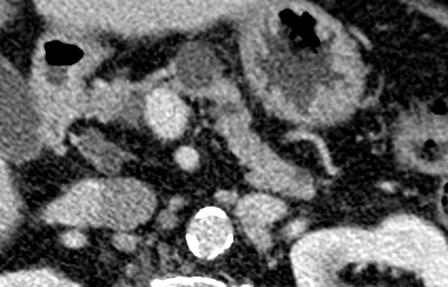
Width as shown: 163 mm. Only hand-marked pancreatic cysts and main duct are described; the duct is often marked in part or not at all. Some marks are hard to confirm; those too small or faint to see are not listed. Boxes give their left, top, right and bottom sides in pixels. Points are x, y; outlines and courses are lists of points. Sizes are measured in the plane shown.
Abdominal CT after intravenous contrast, transverse slice, averaged over 3 mm, field of view limited to the pancreatic region, window level 50, width 300 HU.
- Cysts: This slice shows two cysts in the pancreas. From left to right on the picture: The first is about 17 x 15 mm. The second measures about 6 by 5 mm.
- Measurements: The attenuation of the first is about 10 HU.
- Position: First cyst at left=175, top=47, right=215, bottom=90. Second cyst at left=220, top=101, right=236, bottom=114.
- Impression: Two cystic lesions of the pancreas on this image.